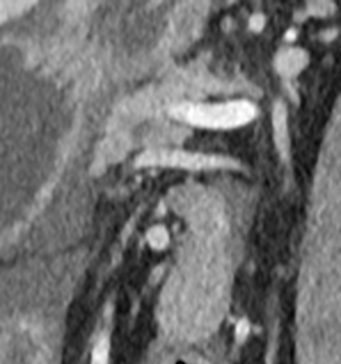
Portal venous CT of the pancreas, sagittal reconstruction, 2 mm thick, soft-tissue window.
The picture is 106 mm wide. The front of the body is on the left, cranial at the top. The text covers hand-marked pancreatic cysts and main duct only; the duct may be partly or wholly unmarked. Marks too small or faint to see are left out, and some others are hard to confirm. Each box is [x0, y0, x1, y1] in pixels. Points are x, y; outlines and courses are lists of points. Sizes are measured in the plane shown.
Findings: This plane shows a cystic lesion in the pancreas, about 7 by 4 mm. The main duct crosses this plane, about 2 mm in caliber. Position of the cyst: [133, 121, 153, 137]. Position of the main duct: (127, 119).
Impression: 7 mm cystic lesion in the pancreas. Main pancreatic duct up to about 2 mm in this view.